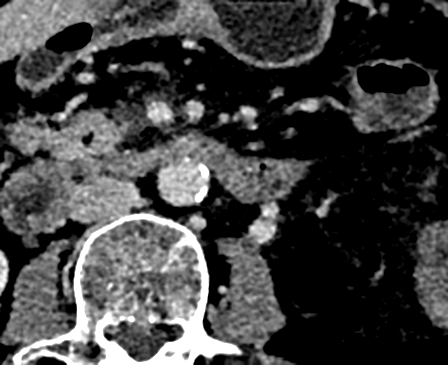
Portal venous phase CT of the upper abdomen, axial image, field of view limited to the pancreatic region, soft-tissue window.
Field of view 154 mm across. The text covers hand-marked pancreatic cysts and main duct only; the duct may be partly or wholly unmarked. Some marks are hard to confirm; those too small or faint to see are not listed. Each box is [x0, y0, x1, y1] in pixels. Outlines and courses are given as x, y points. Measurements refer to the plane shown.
There is a pancreatic cystic lesion, measuring about 5 mm on this slice. Cyst: [82, 132, 93, 144].